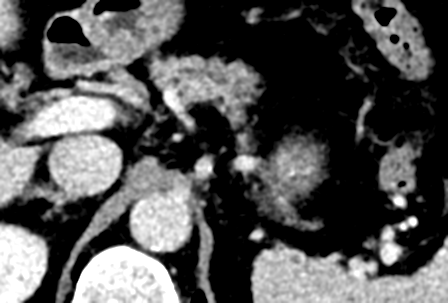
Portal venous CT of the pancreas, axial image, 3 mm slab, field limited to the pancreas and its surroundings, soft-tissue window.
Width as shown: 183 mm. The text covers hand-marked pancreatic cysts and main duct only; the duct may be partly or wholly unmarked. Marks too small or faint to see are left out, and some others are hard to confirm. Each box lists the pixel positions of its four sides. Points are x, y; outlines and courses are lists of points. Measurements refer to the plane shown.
This slice does not pass through a cyst. The main duct can be followed for about 20 mm on this slice, about 3 mm in caliber. Course of the main duct: (184, 69) (206, 73) (224, 81).